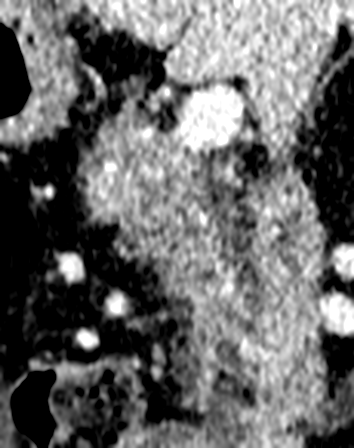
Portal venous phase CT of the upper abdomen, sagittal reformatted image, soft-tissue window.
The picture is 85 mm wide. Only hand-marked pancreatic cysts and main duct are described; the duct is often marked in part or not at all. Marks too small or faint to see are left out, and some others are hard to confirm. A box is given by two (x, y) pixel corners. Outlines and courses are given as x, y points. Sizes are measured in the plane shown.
- Cysts: There is a pancreatic cyst, measuring about 7 x 4 mm on this plane.
- Position: Cyst: (120, 75)-(147, 93).
- Impression: Pancreatic cyst.